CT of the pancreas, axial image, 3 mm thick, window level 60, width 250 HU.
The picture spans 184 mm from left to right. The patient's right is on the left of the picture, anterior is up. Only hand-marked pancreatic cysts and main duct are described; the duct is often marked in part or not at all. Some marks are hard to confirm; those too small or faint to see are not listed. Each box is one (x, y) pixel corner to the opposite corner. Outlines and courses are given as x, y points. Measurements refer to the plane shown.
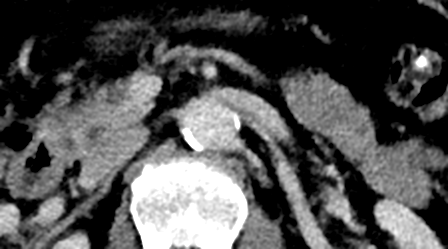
{"cysts": "No pancreatic cyst is seen on this slice.", "main duct": "The main duct crosses this plane, about 4 mm in diameter.", "position": "Main duct at (92, 134).", "impression": "Main duct up to about 4 mm wide where seen."}